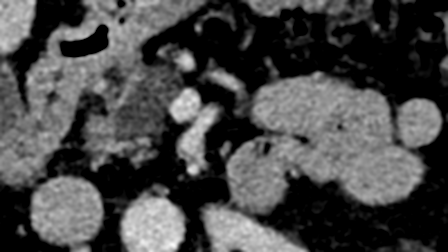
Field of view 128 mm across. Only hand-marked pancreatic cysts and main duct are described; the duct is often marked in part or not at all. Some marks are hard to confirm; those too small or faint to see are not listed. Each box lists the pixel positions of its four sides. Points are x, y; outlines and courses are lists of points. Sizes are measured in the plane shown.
CT of the pancreas, axial slice, averaged over 3 mm, field of view limited to the pancreatic region, soft-tissue window.
Pancreatic cystic lesion, about 25 x 14 mm in this plane. Its attenuation is about 5 HU. Position of the cyst: left=113, top=65, right=180, bottom=139.